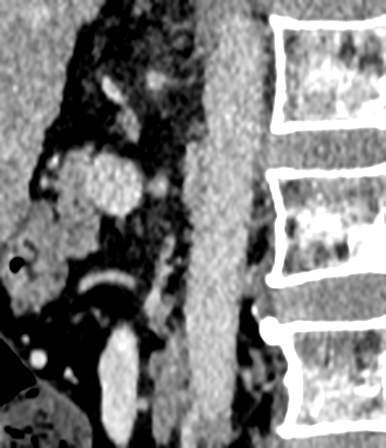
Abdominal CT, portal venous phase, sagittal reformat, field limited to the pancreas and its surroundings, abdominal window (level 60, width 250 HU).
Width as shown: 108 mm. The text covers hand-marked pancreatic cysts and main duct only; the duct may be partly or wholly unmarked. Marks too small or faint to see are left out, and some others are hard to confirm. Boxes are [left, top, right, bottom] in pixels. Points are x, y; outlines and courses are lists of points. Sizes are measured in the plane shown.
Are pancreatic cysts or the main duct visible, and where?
A cystic lesion is seen in the pancreas; it measures about 4 mm here. Cyst at (75, 201).